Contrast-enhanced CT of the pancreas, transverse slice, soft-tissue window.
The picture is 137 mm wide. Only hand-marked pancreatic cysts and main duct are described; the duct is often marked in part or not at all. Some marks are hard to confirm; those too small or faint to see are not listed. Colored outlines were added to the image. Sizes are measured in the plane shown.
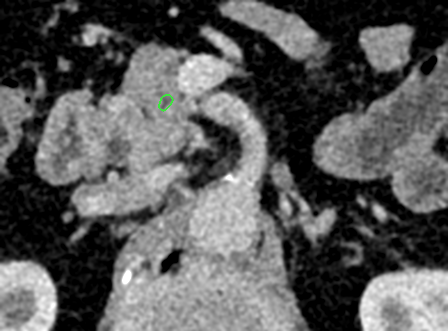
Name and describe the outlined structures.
The structure outlined in green is a cystic lesion of the pancreas. A cyst is seen in the pancreas; it measures about 5 mm here.